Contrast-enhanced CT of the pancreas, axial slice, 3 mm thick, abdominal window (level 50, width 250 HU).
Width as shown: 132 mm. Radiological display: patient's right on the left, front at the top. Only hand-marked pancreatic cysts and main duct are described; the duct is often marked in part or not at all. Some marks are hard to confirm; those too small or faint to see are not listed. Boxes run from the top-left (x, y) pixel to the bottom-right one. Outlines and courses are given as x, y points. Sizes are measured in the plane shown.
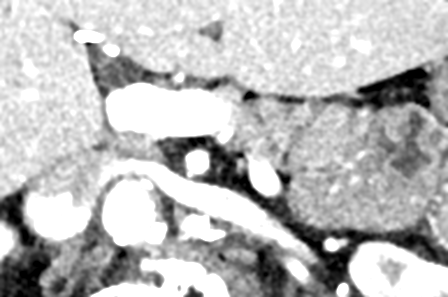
This slice does not pass through a cyst. The main pancreatic duct is cut across, about 2 mm wide. Position of the main duct: (260, 120).